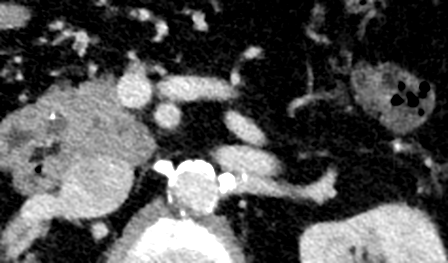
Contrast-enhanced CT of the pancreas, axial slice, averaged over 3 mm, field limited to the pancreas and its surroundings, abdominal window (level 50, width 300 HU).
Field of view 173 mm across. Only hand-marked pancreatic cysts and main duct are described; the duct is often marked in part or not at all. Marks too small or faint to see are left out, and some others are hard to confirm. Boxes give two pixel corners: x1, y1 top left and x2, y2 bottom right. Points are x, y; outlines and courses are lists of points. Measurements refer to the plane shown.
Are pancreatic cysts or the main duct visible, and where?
No pancreatic cyst is seen on this slice. The main pancreatic duct is cut across, about 3 mm in caliber. Position of the main duct: (96, 120).